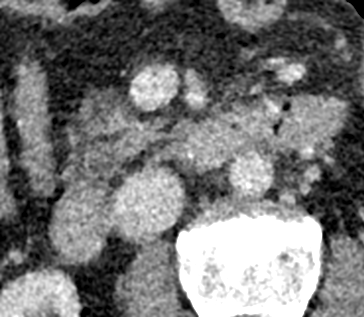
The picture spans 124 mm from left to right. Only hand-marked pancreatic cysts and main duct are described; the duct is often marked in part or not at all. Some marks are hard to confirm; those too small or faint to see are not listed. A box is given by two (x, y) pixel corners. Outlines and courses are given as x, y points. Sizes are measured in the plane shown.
Portal venous CT of the pancreas, axial slice, window level 40, width 350 HU.
- Cysts: A single pancreatic lesion appears as two separate cystic areas that join on other planes. They are listed from left to right, the upper first where one lies above another. The first is about 12 x 7 mm. The second is about 16 x 8 mm.
- Measurements: The attenuation of the first is about 10 HU. The attenuation of the second is about 10 HU.
- Position: Position of the first part: (91, 94)-(115, 123). Second part: (77, 152)-(116, 181).
- Impression: Cyst in the pancreas.